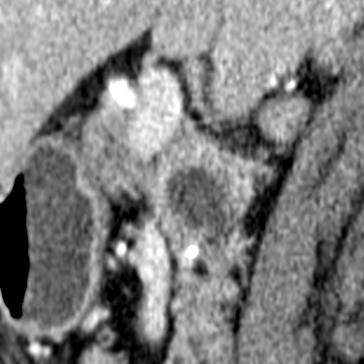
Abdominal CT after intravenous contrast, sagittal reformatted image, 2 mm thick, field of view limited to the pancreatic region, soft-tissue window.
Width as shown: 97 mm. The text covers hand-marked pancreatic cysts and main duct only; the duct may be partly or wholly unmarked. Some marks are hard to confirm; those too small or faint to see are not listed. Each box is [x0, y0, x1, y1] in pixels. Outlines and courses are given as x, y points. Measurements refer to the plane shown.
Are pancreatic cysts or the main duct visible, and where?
Pancreatic cystic lesion, about 22 by 14 mm in this plane. Its attenuation is about 10 HU; the surrounding tissue measures about 90 HU. The main duct crosses this plane, about 2 mm wide. Outline of the cyst: 193,168 211,174 226,190 226,205 232,212 230,228 223,231 213,226 204,225 195,228 187,224 178,214 170,209 166,190 172,173 178,170. Position of the main duct: (109, 136).